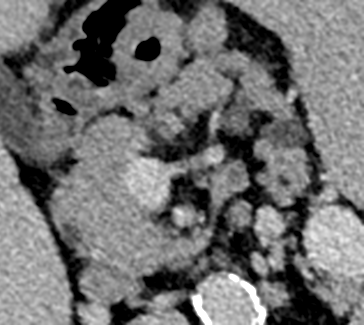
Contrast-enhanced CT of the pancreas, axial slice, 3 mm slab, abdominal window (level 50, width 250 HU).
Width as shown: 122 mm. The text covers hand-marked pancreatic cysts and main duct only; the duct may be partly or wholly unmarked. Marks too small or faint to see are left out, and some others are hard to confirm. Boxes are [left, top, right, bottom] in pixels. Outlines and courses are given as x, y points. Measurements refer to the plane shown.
On this image: This slice shows a cystic lesion in the pancreas, about 1.4 x 1.0 cm. It measures about 10 HU. Cyst at [263, 120, 303, 148].
Conclusion: 14 mm cystic lesion in the pancreas.